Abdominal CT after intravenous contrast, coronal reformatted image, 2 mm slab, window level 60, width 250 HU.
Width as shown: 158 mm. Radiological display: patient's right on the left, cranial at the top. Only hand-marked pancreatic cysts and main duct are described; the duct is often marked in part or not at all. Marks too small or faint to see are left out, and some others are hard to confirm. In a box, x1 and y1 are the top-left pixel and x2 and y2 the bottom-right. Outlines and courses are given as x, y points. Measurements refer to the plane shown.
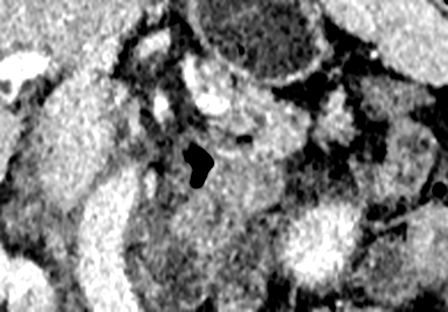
FINDINGS: This plane does not pass through a cyst. The main duct crosses this plane, about 3 mm wide. Main duct at (259, 120).
Summary: Main duct up to about 3 mm wide where seen.